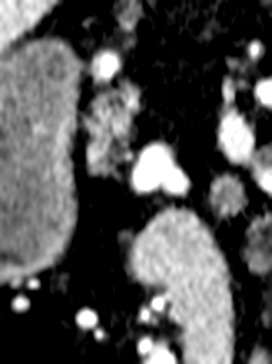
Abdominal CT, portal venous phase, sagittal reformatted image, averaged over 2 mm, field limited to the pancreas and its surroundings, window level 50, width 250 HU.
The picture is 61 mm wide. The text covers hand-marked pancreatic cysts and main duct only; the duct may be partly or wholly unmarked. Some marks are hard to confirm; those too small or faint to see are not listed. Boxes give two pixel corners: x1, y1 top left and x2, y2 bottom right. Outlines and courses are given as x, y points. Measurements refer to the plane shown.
Findings: A cyst is seen in the pancreas; it measures about 6 by 4 mm here. Position of the cyst: x1=100 y1=146 x2=124 y2=164.
Impression: Cyst in the pancreas.